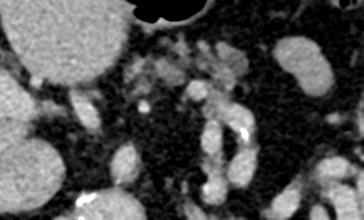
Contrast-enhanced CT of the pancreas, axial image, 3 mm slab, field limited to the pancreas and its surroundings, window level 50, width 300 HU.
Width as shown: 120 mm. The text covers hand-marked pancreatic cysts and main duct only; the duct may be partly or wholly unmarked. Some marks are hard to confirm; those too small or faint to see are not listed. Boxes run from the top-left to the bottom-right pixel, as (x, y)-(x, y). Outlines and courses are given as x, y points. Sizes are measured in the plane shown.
On this image: This slice shows a cyst in the pancreas, about 7 by 6 mm. Its attenuation is about 10 HU. Cyst at (225, 53)-(245, 72).
Impression: Pancreatic cyst, up to 7 mm.